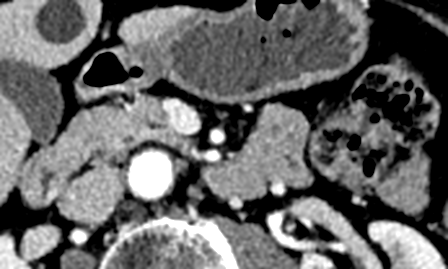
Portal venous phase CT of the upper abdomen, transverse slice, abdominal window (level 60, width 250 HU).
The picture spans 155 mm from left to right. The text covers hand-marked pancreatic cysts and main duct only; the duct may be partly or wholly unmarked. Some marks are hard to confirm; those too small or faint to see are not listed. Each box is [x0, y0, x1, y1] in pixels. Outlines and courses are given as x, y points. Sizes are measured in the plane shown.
Description: Pancreatic cystic lesion, about 4 mm in this plane. Cyst at (152, 125).
Impression: Pancreatic cystic lesion.